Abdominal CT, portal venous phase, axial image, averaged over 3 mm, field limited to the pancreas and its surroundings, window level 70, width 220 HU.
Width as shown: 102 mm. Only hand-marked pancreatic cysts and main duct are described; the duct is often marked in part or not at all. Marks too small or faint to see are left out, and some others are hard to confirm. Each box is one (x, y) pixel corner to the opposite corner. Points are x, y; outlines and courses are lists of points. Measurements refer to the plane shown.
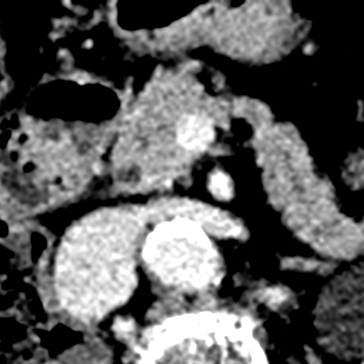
On this image: A cystic lesion is seen in the pancreas; it measures about 3 mm here. It lies about 4 mm from the main duct. The main pancreatic duct meets this plane in three places, about 3 mm wide. Position of the cyst: (142, 138). Position of the first duct segment: (162, 127). Position of the second duct segment: (286, 155). The third duct segment runs through 293,176 305,201.
Conclusion: Pancreatic cystic lesion. Main duct up to about 3 mm wide where seen.